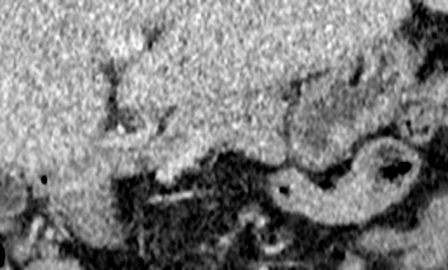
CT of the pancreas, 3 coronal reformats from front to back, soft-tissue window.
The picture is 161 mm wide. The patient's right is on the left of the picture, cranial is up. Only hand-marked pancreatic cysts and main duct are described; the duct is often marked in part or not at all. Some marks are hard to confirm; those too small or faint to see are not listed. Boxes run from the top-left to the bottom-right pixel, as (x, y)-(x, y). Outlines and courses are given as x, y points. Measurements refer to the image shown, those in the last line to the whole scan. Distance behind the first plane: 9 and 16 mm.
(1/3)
This plane does not pass through a cyst. The main duct crosses this plane, about 2 mm in diameter. Main duct: (248, 117).
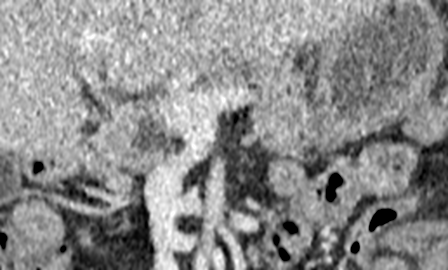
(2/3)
This plane shows a cyst in the pancreas, about 1.4 x 1.3 cm. Its attenuation is about 10 HU. Cyst: (130, 116)-(166, 152).
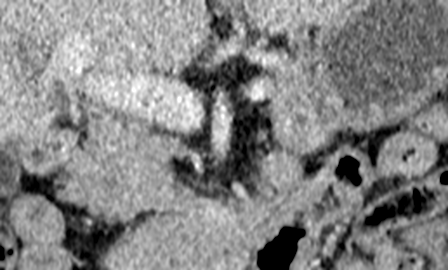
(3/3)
There is a pancreatic cyst, measuring about 9 by 4 mm on this plane. The main pancreatic duct is cut across, about 2 mm in caliber. Cyst: (148, 125)-(172, 137). Main duct: (301, 121).
IMPRESSION: One cyst in the pancreas, 18 mm.